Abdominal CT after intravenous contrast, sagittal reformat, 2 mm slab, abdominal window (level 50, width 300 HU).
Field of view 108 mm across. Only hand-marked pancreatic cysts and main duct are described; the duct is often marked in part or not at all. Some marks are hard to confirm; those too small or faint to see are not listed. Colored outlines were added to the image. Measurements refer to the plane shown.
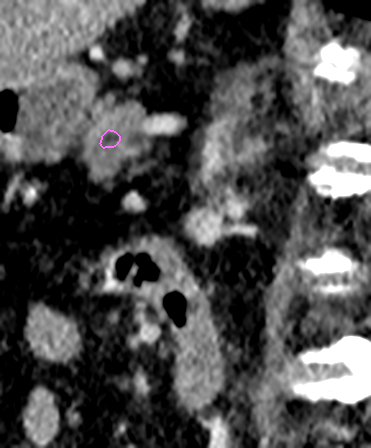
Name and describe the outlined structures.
The pink outline marks the main pancreatic duct. This plane does not pass through a cyst. The main duct crosses this plane, about 4 mm wide.